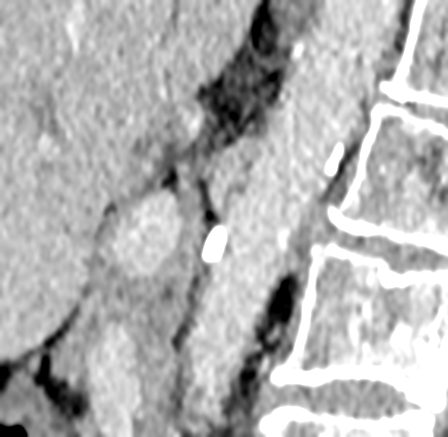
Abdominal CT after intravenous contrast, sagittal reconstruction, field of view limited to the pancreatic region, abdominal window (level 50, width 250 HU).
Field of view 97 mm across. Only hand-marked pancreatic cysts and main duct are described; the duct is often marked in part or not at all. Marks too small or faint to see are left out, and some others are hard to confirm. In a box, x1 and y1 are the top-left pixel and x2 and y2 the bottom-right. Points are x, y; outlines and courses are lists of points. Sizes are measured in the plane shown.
{"cysts": "Pancreatic cystic lesion, about 5 mm in this plane.", "main duct": "The main duct crosses this plane, about 2 mm in caliber.", "position": "Cyst: (167, 295). Main duct at (94, 321).", "impression": "5 mm cystic lesion in the pancreas. Main pancreatic duct up to about 2 mm in this view."}